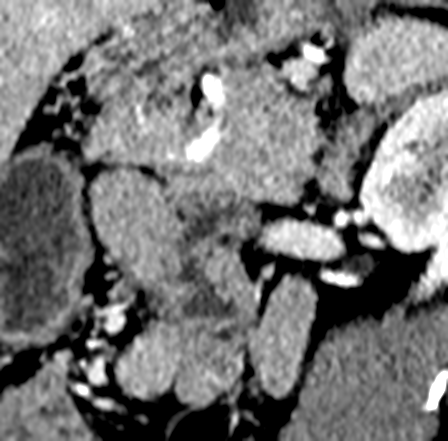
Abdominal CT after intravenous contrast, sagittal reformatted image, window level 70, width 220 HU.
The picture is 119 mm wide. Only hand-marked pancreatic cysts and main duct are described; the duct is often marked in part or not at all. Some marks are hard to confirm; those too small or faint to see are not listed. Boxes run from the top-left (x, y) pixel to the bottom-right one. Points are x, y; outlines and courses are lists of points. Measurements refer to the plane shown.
No pancreatic cyst is seen on this plane. The main pancreatic duct runs in this plane for about 10 mm, about 2 mm in caliber. Course of the main duct: 179,171 203,172.